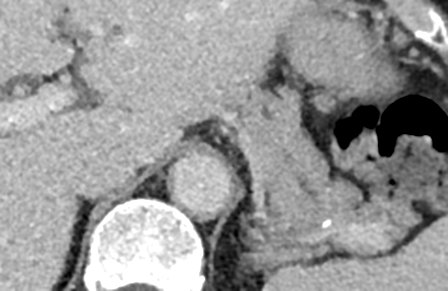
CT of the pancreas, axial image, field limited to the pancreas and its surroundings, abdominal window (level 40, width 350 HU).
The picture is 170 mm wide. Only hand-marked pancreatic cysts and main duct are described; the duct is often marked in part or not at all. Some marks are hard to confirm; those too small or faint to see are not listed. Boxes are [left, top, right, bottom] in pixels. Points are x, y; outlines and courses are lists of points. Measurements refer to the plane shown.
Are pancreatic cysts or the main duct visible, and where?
This slice does not pass through a cyst. The main pancreatic duct is cut across, about 3 mm in diameter. Main duct: (266, 114).